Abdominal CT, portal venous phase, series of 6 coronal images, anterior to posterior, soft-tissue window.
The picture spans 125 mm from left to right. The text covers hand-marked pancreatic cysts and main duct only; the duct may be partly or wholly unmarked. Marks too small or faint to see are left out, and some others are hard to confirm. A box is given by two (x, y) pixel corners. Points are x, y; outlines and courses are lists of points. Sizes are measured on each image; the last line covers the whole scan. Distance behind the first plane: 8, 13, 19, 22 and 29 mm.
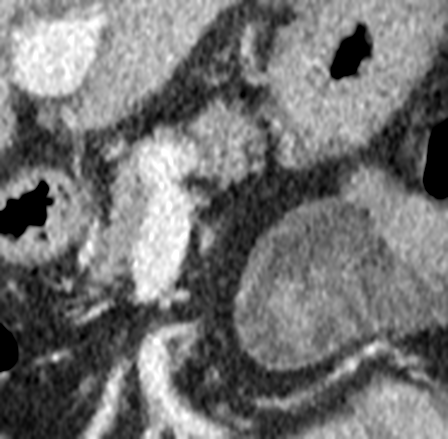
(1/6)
No pancreatic cyst is seen on this plane. The main duct crosses this plane, about 2 mm in caliber. Main duct at (137, 191).
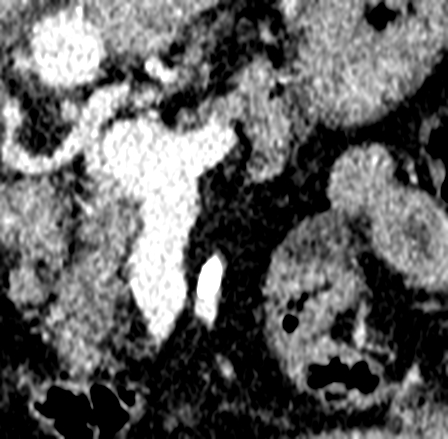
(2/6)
There are two pancreatic cysts in view. From left to right on the picture: The first is about 4 mm. The second measures about 6 x 5 mm. The main pancreatic duct is cut across, about 3 mm in diameter. First cyst at (88, 246). Second cyst at (285, 94)-(303, 113). Position of the main duct: (123, 206).
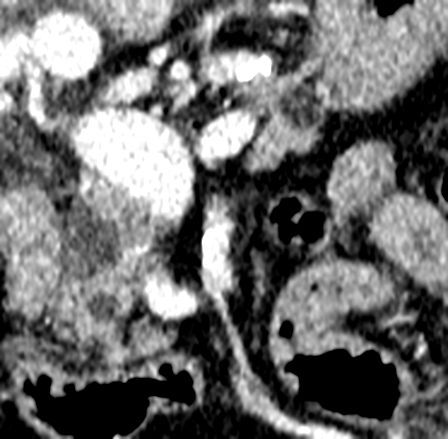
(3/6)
Two pancreatic cysts are seen on this plane. They are listed from left to right on the picture. The first is about 2.3 x 1.8 cm. The second measures about 13 x 11 mm. First cyst at (59, 219)-(120, 282). Second cyst at (281, 83)-(320, 129).
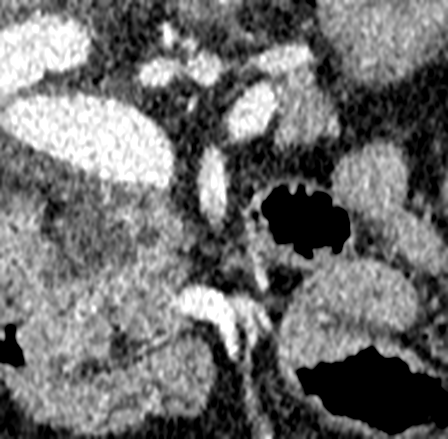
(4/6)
Pancreatic cyst, about 35 by 17 mm in this plane. Its attenuation is about 20 HU; the surrounding tissue measures about 85 HU. The edge of the cyst runs through (67, 219) (119, 219) (125, 236) (135, 238) (143, 227) (149, 227) (157, 231) (158, 240) (151, 246) (135, 240) (136, 260) (131, 266) (114, 271) (104, 267) (88, 278) (55, 278) (46, 286) (42, 274) (63, 269) (61, 255) (73, 247) (72, 239) (60, 228).
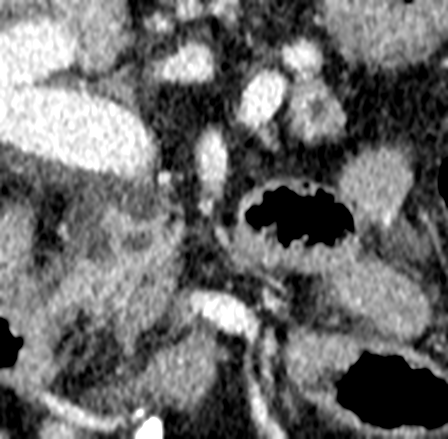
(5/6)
This plane shows four cystic areas. From left to right on the picture: The first is about 8 by 5 mm. The second is about 1.6 x 1.0 cm. The third measures about 8 by 6 mm. The fourth measures about 6 by 3 mm. The first, second and third are parts of one lesion that join on other planes. Position of the first area: (41, 271)-(65, 291). Second area: (66, 219)-(112, 262). Third area: (121, 232)-(150, 255). Fourth area: (311, 97)-(322, 118).
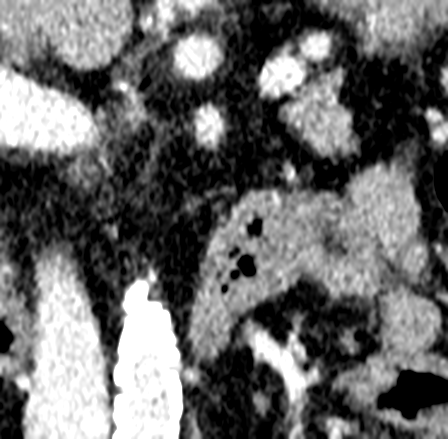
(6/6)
There is a pancreatic cyst, measuring about 5 mm on this plane. Position of the cyst: (131, 246).
Conclusion: The largest cyst measures up to 37 mm.